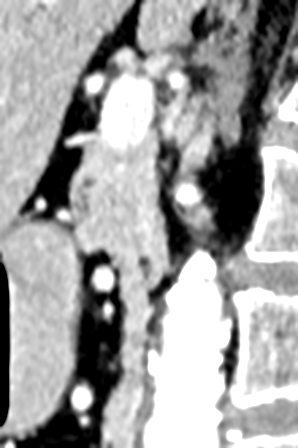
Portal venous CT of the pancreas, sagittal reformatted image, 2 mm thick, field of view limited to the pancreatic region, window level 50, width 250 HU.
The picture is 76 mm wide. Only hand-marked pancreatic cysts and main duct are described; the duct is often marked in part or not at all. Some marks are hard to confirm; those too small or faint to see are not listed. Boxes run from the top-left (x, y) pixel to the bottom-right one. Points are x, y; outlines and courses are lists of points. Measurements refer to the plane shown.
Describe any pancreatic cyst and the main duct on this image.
This plane shows a cystic lesion in the pancreas, about 7 x 4 mm. The main pancreatic duct is cut across, about 2 mm in diameter. Cyst: (137, 250) to (152, 276). Main duct at (87, 182).